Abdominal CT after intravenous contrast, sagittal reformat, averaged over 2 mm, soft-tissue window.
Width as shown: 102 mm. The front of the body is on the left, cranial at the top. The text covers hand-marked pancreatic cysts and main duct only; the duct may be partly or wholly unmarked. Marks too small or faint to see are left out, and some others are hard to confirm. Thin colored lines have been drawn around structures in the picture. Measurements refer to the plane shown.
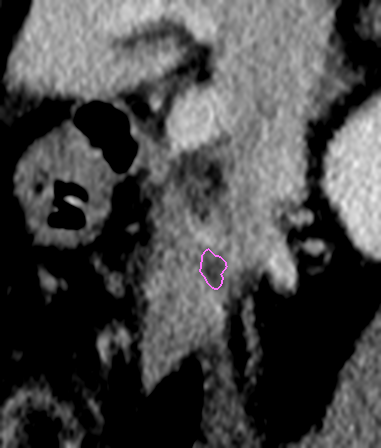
The structure outlined in pink is the main pancreatic duct. This plane does not pass through a cyst. The main pancreatic duct is cut across, about 5 mm in caliber.